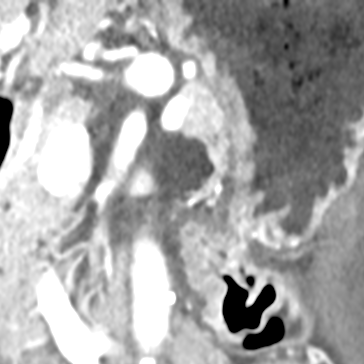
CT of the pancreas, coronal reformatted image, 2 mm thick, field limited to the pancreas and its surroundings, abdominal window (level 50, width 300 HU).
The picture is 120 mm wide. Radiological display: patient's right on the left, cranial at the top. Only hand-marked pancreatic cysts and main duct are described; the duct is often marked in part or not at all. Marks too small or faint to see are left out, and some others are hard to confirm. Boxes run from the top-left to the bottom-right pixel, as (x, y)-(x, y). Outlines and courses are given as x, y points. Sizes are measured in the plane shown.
On this image: A cyst is seen in the pancreas; it measures about 24 by 20 mm here. Its attenuation is about 20 HU. The distance from it to the main pancreatic duct is about 3 mm. The main duct is cut in two separate segments on this plane, about 2 mm in diameter. The edge of the cyst runs through (176, 134) (181, 134) (187, 138) (195, 138) (200, 140) (204, 145) (208, 158) (212, 164) (212, 170) (207, 179) (196, 190) (186, 192) (172, 202) (167, 203) (163, 202) (159, 198) (158, 189) (152, 172) (155, 161) (159, 156) (157, 149). Position of the first duct segment: (6, 206). Position of the second duct segment: (216, 137).
Conclusion: Pancreatic cyst, up to 24 mm. Main pancreatic duct up to about 2 mm in this view.